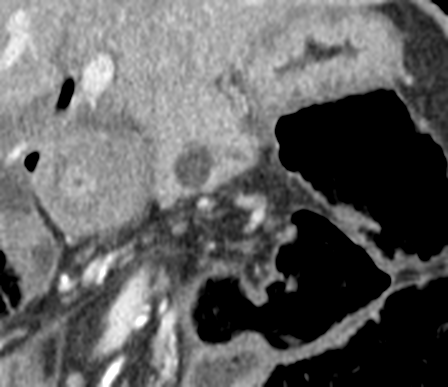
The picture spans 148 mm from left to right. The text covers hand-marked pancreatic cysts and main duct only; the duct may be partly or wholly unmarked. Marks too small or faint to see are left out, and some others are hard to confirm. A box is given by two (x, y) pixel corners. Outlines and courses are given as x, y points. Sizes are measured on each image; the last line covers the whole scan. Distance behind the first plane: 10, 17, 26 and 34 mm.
Abdominal CT, portal venous phase, series of 5 coronal images, anterior to posterior, soft-tissue window.
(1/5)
This plane shows a cyst in the pancreas, about 1.6 x 1.2 cm. It comes within 1 mm of the main duct here. The main pancreatic duct meets this plane in two places, about 3 mm wide. Cyst at (174, 145)-(213, 189). First duct segment at (190, 144). Position of the second duct segment: (235, 153).
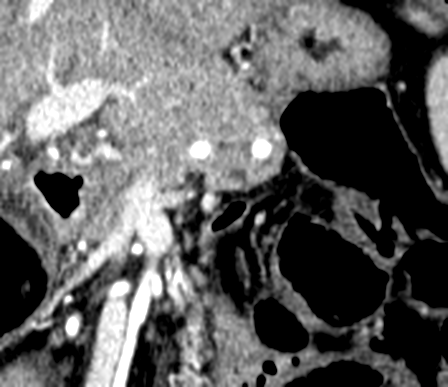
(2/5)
Pancreatic cyst, about 7 by 6 mm in this plane. The main duct is cut in two separate segments on this plane, about 3 mm in diameter. Cyst: (185, 171)-(204, 189). The first duct segment runs through (118, 190) (130, 179). Position of the second duct segment: (266, 162).
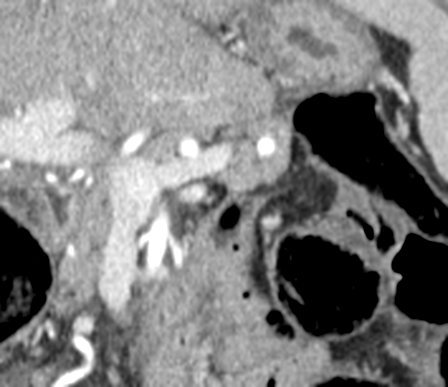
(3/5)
The main duct is cut in two separate segments on this plane, about 3 mm wide. Position of the first duct segment: (104, 203). Second duct segment: (256, 160).
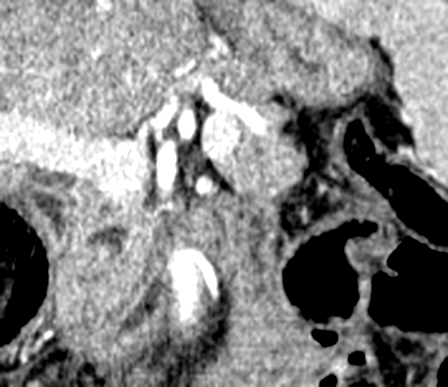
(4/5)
There is a pancreatic cyst, measuring about 13 by 9 mm on this plane. The main duct is cut in two separate segments on this plane, about 3 mm in diameter. Cyst at (89, 223)-(126, 251). First duct segment at (105, 208). Second duct segment: (259, 151).
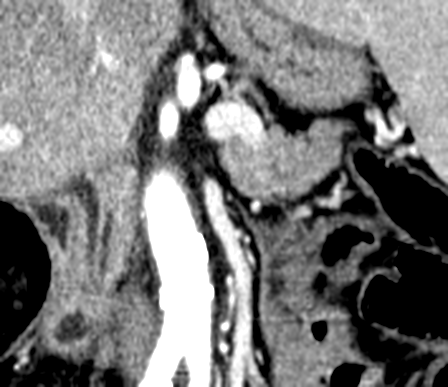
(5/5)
No pancreatic cyst is seen on this plane. The main duct is cut in two separate segments on this plane, about 3 mm in caliber. The first duct segment runs through (102, 268) (104, 242) (109, 216). Second duct segment: (278, 174).
Conclusion: Largest pancreatic cyst up to 23 mm. The main duct measures up to about 3 mm.